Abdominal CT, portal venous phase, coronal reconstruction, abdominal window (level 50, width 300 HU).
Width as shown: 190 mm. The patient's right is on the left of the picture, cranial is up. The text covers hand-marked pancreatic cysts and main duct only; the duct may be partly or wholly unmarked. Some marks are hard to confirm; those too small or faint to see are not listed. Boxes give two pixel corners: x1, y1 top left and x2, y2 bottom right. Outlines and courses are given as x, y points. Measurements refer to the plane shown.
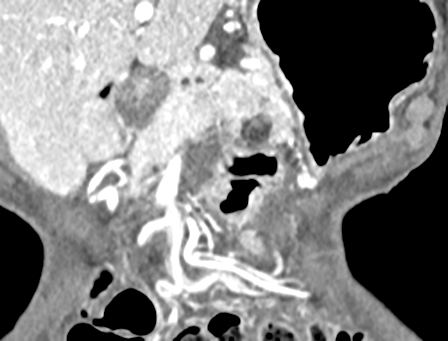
There are two pancreatic cysts in view. From left to right on the picture: The first measures about 5 mm. The second measures about 14 by 12 mm. The first lies about 3 mm from the main duct. The second lies about 4 mm from the main duct. The main pancreatic duct meets this plane in two places, about 3 mm wide. Position of the first cyst: (185, 80). The edge of the second cyst runs through 259,114 261,115 262,120 264,122 269,121 271,123 268,138 258,143 248,143 241,136 243,121 247,119 254,125 259,125 261,123 257,119 257,116. First duct segment at (198, 79). Position of the second duct segment: (264, 99).